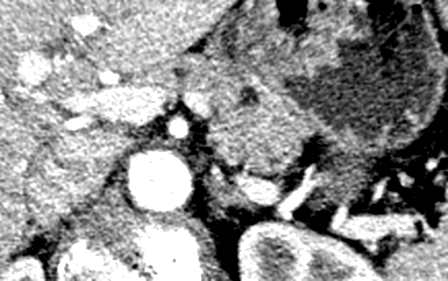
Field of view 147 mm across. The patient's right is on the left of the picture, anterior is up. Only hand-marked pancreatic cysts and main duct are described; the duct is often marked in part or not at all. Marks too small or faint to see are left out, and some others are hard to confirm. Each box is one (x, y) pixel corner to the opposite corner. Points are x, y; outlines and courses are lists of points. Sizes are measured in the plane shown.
CT of the pancreas, axial slice, field limited to the pancreas and its surroundings, soft-tissue window.
On this image: This slice shows a cyst in the pancreas, about 8 by 6 mm. The main pancreatic duct meets this plane in two places, about 3 mm in caliber. Cyst: (239, 87) to (258, 106). Position of the first duct segment: (180, 73). Position of the second duct segment: (267, 150).
Conclusion: Pancreatic cyst. Main duct up to about 3 mm wide where seen.